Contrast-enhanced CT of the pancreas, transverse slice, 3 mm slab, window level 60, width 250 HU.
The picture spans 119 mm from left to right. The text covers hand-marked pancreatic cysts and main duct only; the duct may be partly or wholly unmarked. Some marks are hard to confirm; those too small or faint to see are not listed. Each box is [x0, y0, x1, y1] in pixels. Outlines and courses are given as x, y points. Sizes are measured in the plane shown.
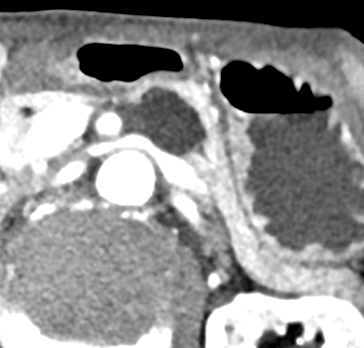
On this image: This slice shows a cyst in the pancreas, about 25 x 18 mm. It measures about 15 HU. The main pancreatic duct is cut across, about 3 mm in caliber. Outline of the cyst: 153,87 174,91 197,113 200,119 204,130 204,137 199,144 184,155 178,156 158,147 143,132 138,117 138,107 142,95 148,89. Main duct at (26, 111).
IMPRESSION: Pancreatic cyst, up to 25 mm. Main duct up to about 3 mm wide where seen.